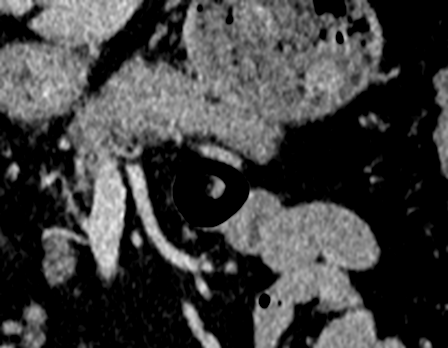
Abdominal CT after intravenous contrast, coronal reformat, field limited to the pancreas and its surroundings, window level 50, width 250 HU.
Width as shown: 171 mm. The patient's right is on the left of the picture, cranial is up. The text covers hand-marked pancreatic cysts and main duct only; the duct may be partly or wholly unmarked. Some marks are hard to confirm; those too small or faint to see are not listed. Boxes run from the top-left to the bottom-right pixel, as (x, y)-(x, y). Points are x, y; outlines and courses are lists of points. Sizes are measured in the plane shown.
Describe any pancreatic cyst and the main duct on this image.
There is a pancreatic cystic lesion, measuring about 1.4 x 1.3 cm on this plane. Cyst at (141, 111)-(169, 143).